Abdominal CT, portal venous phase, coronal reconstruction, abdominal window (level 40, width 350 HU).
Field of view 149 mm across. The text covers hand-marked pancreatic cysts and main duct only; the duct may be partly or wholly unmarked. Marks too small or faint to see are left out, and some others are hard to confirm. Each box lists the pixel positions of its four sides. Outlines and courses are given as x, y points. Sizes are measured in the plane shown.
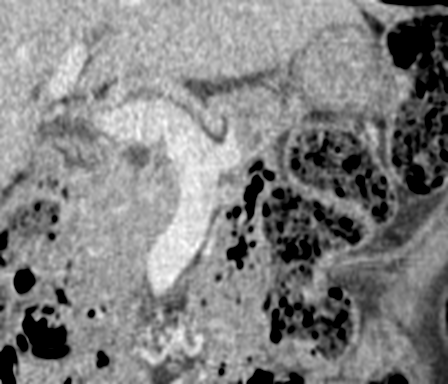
FINDINGS: Two pancreatic cysts are seen on this plane. From left to right on the picture: The first measures about 9 mm. The second is about 5 mm. The attenuation of the first is about 5 HU; the surrounding tissue measures about 100 HU. The distance from the second to the main pancreatic duct is about 5 mm. The main pancreatic duct runs in this plane for about 7 mm, about 2 mm in diameter. The edge of the first cyst runs through (130, 147) (146, 147) (149, 151) (148, 161) (138, 171) (134, 171) (130, 167) (123, 155) (123, 151). Second cyst at (257, 137). The main duct runs through (243, 114) (251, 114).
Summary: Two cystic lesions of the pancreas on this image. Main pancreatic duct up to about 2 mm in this view.